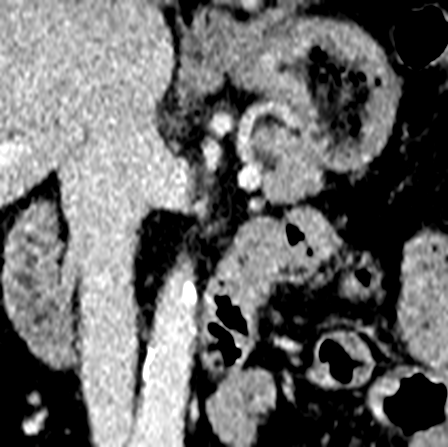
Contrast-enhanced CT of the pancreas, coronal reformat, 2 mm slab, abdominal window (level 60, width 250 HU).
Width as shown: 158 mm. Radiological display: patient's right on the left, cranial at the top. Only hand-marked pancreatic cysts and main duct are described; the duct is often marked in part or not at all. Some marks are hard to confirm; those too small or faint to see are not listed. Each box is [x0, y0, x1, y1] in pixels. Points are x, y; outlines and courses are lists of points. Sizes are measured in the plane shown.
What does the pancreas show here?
Pancreatic cyst, about 8 x 7 mm in this plane. It measures about 15 HU, against about 100 HU in the tissue around it. Outline of the cyst: 268,151 273,152 277,155 278,158 276,166 272,170 264,169 262,165 256,160 260,153.